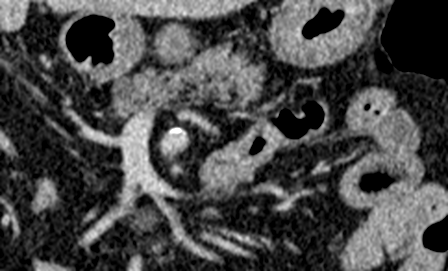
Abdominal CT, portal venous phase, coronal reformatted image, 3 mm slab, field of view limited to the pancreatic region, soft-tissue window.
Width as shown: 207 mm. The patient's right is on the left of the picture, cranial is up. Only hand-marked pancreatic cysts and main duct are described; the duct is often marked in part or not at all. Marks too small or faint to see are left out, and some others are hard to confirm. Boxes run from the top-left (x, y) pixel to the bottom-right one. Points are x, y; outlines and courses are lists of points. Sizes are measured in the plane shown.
There is a pancreatic cyst, measuring about 1.6 x 1.0 cm on this plane. Its attenuation is about 15 HU. Outline of the cyst: 121,77 126,77 132,84 138,88 138,91 133,96 142,102 140,105 135,104 129,99 121,99 115,96 115,94 118,90 118,86 115,83 115,81.